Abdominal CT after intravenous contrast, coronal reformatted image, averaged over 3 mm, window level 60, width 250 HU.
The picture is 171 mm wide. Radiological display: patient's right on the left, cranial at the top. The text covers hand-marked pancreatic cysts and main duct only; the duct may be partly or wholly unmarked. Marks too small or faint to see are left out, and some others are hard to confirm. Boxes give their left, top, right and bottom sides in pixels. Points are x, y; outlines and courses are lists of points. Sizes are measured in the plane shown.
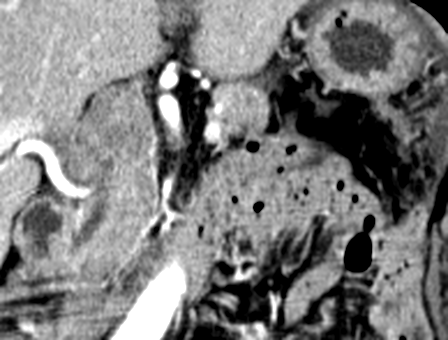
- Cysts: This plane does not pass through a cyst.
- Main duct: The main pancreatic duct meets this plane in two places, about 3 mm in diameter.
- Position: First duct segment: (89, 223). Position of the second duct segment: (248, 99).
- Impression: Main pancreatic duct up to about 3 mm in this view.